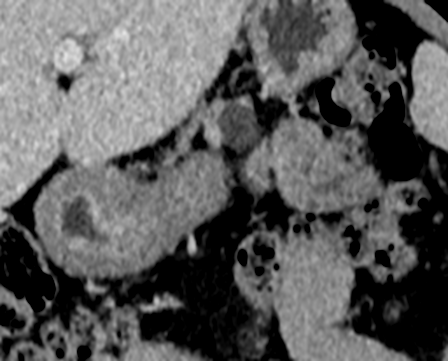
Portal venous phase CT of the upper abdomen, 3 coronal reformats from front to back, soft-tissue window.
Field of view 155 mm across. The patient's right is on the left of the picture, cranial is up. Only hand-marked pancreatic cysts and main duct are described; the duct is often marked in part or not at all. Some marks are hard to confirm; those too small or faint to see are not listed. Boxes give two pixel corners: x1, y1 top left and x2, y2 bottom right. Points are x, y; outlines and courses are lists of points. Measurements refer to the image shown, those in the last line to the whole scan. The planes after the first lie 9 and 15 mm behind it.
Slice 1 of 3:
There is a pancreatic cystic lesion, measuring about 1.8 x 1.3 cm on this plane. It measures about 10 HU. Cyst: x1=218 y1=103 x2=260 y2=151.
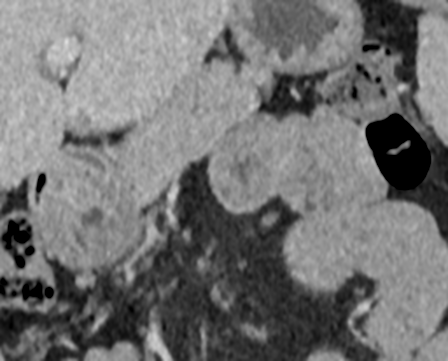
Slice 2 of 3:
The main duct crosses this plane, about 2 mm in caliber. Main duct at (195, 107).
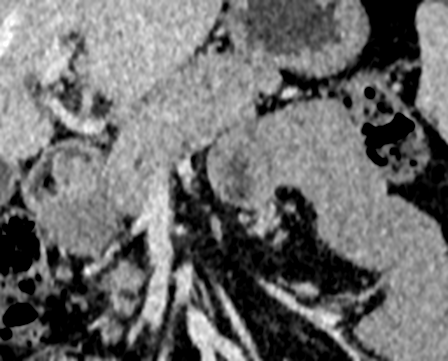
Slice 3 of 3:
This plane does not pass through a cyst. The main duct crosses this plane, about 2 mm wide. Main duct at (137, 163).
Impression: Pancreatic cystic lesion, up to 18 mm.